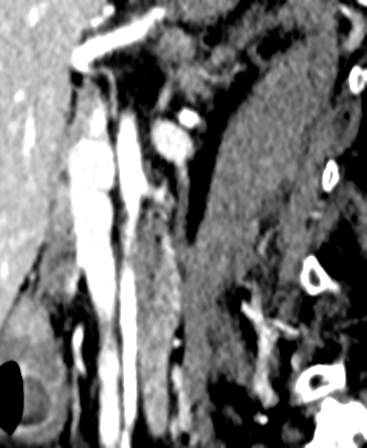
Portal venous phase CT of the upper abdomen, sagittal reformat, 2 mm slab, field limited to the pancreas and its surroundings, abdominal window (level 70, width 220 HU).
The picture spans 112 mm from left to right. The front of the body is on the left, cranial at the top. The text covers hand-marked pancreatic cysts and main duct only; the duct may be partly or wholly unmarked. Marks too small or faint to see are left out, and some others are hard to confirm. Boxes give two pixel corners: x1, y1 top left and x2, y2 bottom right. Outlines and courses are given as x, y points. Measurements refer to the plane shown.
No pancreatic cyst is seen on this plane. The main duct crosses this plane, about 2 mm in caliber. Main duct: (64, 176).